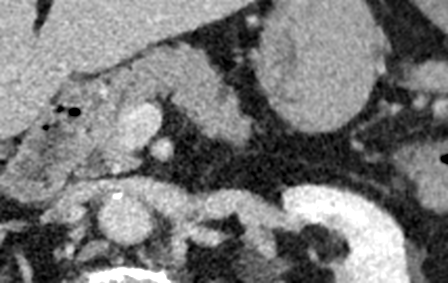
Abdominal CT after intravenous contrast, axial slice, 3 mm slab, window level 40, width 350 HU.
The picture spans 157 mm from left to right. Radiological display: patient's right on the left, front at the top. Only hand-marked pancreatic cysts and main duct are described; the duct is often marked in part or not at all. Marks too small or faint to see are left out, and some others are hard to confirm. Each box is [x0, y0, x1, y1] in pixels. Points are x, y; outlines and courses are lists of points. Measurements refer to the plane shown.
- Cysts: There is a pancreatic cyst, measuring about 6 by 4 mm on this slice.
- Main duct: The main duct is cut in two separate segments on this slice, about 3 mm in diameter.
- Position: Cyst: [216, 87, 228, 101]. Course of the first duct segment: 118,105 124,92. Position of the second duct segment: (132, 84).
- Impression: Pancreatic cyst. Main duct up to about 3 mm wide where seen.